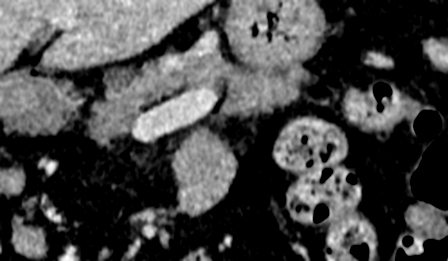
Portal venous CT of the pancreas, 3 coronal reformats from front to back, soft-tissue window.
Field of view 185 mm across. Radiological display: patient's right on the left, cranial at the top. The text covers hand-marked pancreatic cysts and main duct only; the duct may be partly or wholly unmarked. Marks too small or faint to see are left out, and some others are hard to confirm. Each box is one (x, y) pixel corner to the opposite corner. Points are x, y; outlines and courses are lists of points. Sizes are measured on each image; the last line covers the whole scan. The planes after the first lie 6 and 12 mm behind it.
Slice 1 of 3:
Pancreatic cyst, about 13 by 9 mm in this plane. It measures about 20 HU. Position of the cyst: (106, 66) to (134, 91).
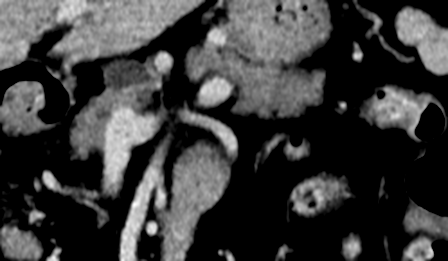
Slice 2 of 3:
There is a pancreatic cyst, measuring about 18 by 15 mm on this plane. Cyst: (103, 56) to (144, 90).
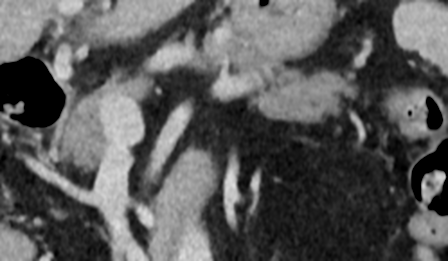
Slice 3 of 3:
This plane shows a cyst in the pancreas, about 4 mm. Position of the cyst: (118, 71).
IMPRESSION: Pancreatic cyst, up to 19 mm.